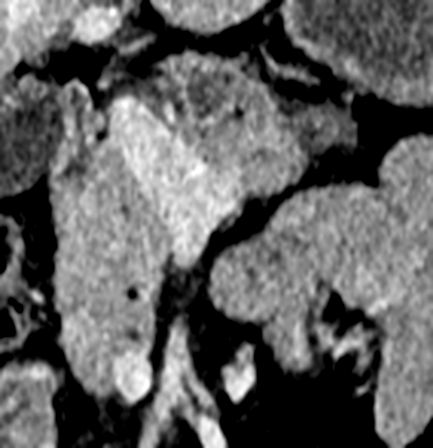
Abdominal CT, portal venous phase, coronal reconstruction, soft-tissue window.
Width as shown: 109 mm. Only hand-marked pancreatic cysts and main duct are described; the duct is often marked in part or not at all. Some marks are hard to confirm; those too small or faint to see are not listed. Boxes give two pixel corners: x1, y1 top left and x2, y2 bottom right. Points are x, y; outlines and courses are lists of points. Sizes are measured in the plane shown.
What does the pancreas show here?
This plane shows a cyst in the pancreas, about 4 mm. The main pancreatic duct is cut across, about 3 mm in caliber. Cyst: (131, 292). Position of the main duct: (125, 210).